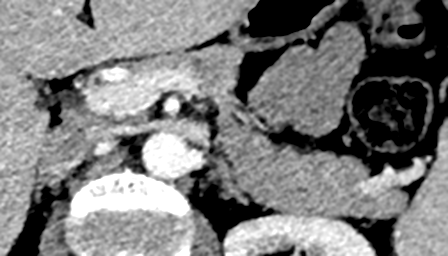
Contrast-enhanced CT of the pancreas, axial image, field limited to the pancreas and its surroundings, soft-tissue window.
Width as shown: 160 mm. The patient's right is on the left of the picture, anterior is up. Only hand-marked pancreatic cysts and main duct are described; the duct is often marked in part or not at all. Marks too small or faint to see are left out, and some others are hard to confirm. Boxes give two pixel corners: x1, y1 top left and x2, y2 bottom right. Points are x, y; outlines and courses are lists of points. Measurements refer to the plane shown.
The main duct crosses this plane, about 3 mm wide. Position of the main duct: (197, 62).